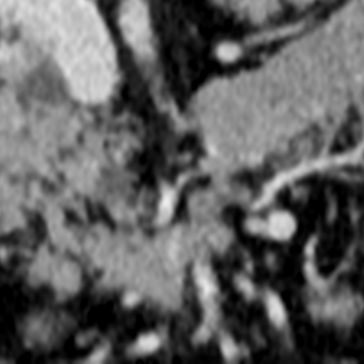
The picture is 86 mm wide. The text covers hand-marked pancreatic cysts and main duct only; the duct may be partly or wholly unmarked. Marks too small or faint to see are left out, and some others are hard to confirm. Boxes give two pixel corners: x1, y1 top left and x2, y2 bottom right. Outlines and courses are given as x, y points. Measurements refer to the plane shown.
Abdominal CT, portal venous phase, coronal reconstruction, 2 mm thick, soft-tissue window.
There is a pancreatic cyst, measuring about 10 by 8 mm on this plane. It measures about 15 HU. The main duct crosses this plane, about 7 mm in diameter. Outline of the cyst: 103,163 108,164 118,172 127,174 132,190 127,198 113,205 108,204 104,193 95,185 95,178. Main duct at (43, 85).